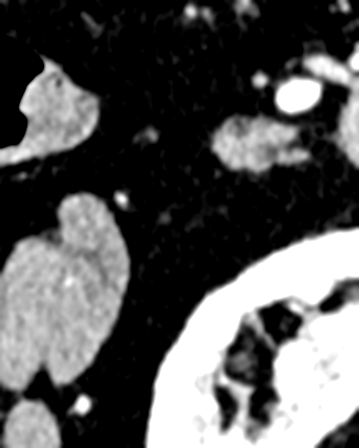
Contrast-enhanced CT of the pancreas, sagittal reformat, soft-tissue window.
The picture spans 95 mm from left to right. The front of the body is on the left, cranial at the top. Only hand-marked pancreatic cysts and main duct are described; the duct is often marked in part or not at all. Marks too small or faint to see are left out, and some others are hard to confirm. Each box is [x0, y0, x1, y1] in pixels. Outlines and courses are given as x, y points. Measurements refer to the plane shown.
Findings: There is a pancreatic cystic lesion, measuring about 6 by 5 mm on this plane. Position of the cyst: [230, 116, 249, 135].
Summary: Pancreatic cystic lesion.